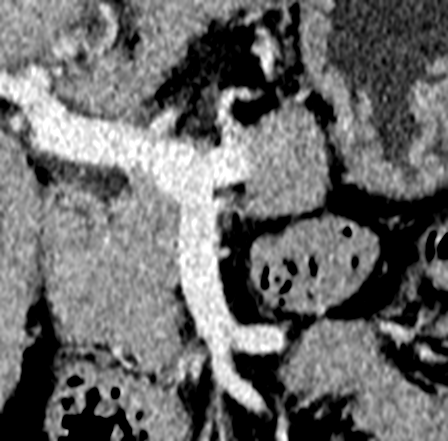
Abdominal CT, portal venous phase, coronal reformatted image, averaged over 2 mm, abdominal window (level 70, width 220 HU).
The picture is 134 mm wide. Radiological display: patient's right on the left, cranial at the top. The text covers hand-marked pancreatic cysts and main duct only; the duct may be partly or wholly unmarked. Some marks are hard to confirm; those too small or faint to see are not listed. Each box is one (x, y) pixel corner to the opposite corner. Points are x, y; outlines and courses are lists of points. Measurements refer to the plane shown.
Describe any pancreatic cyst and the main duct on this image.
This plane does not pass through a cyst. The main duct crosses this plane, about 2 mm wide. Main duct at (159, 226).